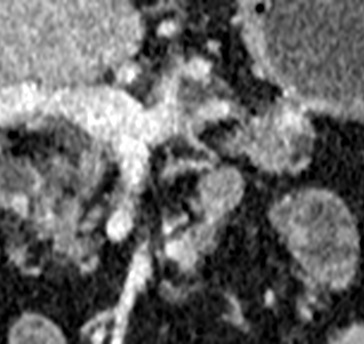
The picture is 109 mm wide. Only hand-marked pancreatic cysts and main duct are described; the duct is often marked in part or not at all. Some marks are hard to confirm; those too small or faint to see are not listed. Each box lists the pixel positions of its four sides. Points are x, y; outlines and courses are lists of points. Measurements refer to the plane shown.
Portal venous phase CT of the upper abdomen, coronal reformatted image, 2 mm slab, field limited to the pancreas and its surroundings, window level 40, width 350 HU.
On this image: A single pancreatic lesion appears as two separate cystic areas that join on other planes. From left to right on the picture: The first measures about 4 mm. The second is about 3 mm. First part: (179, 138). Second part: (188, 113).
IMPRESSION: Cyst in the pancreas.